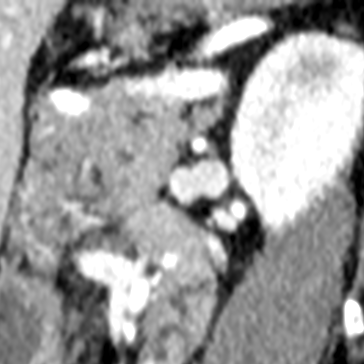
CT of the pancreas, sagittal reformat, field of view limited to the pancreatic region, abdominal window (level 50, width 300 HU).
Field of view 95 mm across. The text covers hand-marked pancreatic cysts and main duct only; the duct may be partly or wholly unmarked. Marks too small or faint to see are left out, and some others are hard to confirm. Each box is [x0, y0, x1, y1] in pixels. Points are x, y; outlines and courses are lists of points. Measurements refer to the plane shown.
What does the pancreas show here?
A cystic lesion is seen in the pancreas; it measures about 4 mm here. The main pancreatic duct is cut across, about 3 mm in diameter. Position of the cyst: (124, 156). Main duct: (47, 166).